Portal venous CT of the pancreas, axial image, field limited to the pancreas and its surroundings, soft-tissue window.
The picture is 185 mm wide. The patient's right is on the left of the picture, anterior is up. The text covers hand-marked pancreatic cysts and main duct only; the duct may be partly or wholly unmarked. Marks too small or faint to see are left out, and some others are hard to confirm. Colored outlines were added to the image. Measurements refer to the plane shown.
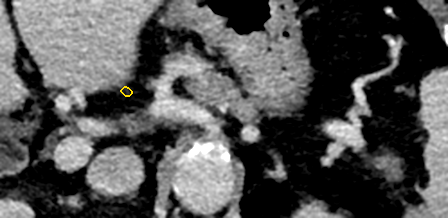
FINDINGS: The structure outlined in yellow is a cystic lesion of the pancreas. This slice shows a cyst in the pancreas, about 4 mm.
Impression: Pancreatic cyst.